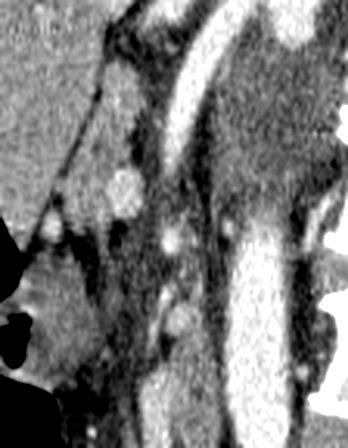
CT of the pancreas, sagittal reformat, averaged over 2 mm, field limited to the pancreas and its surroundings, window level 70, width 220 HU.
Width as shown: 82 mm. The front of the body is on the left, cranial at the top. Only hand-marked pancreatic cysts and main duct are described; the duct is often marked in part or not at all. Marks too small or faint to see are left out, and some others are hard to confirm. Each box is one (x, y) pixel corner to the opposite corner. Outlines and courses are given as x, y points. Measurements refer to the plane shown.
On this image: No pancreatic cyst is seen on this plane. The main duct crosses this plane, about 2 mm wide. Position of the main duct: (98, 145).
Conclusion: Main duct up to about 2 mm wide where seen.